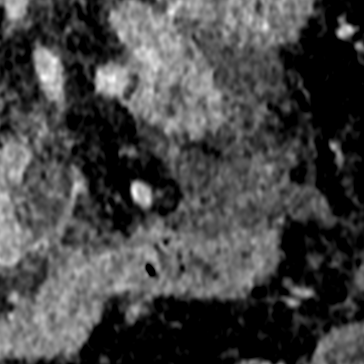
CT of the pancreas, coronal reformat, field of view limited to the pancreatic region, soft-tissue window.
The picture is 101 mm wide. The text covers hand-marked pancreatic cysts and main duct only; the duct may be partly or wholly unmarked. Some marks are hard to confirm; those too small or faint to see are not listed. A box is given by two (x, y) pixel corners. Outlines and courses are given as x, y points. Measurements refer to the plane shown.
A cyst is seen in the pancreas; it measures about 4 mm here. The main pancreatic duct is cut across, about 4 mm wide. Cyst at (169, 109). Main duct: (176, 93).